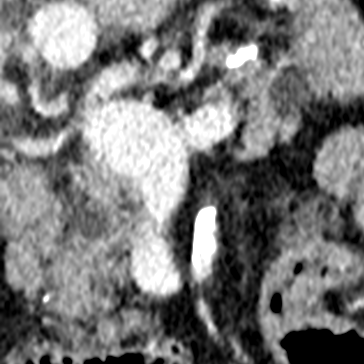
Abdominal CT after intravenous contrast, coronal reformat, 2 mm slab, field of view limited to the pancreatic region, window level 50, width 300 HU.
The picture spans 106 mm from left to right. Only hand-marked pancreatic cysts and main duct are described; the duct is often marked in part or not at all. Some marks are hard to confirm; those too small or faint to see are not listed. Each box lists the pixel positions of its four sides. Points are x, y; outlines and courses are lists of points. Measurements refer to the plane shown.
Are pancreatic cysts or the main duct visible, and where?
There are two pancreatic cysts in view. They are listed from left to right on the picture. The first is about 16 x 11 mm. The second is about 14 x 11 mm. The distance from the first to the main pancreatic duct is about 5 mm. The second measures about 5 HU. The main duct crosses this plane, about 2 mm wide. First cyst at left=67, top=201, right=109, bottom=245. Second cyst: left=270, top=74, right=304, bottom=118. Position of the main duct: (122, 194).